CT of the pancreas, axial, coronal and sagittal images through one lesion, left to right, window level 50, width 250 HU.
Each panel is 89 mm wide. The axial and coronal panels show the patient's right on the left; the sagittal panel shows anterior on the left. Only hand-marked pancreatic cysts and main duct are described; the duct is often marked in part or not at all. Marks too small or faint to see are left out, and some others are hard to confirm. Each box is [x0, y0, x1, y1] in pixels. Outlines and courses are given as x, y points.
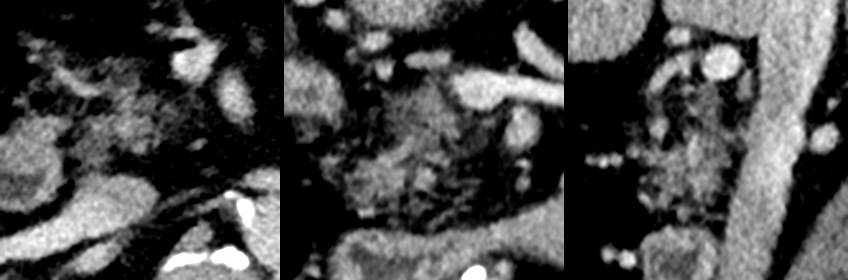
Description: Pancreatic cystic lesion, seen in three planes. Dimensions on these planes: 9 (transverse) x 7 (AP) x 9 (craniocaudal) mm. Cyst on the axial panel: [87, 94, 112, 116]. Position of the cyst on the coronal panel: [371, 125, 397, 149]. Cyst on the sagittal panel at [663, 121, 684, 149].
IMPRESSION: Pancreatic cystic lesion, up to 9 mm.